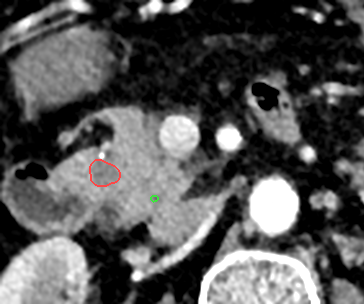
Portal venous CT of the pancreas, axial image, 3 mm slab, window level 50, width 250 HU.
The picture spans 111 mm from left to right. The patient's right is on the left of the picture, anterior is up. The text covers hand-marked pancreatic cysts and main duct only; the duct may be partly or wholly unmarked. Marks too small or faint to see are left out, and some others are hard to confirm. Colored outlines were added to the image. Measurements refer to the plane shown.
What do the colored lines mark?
The structure outlined in red is a cystic lesion of the pancreas. This slice shows a cystic lesion in the pancreas, about 9 x 7 mm. Its attenuation is about 60 HU.